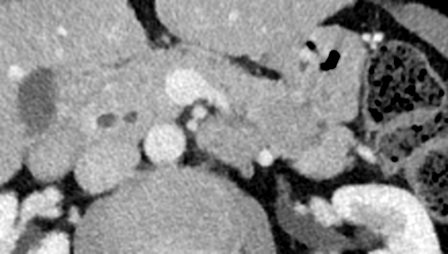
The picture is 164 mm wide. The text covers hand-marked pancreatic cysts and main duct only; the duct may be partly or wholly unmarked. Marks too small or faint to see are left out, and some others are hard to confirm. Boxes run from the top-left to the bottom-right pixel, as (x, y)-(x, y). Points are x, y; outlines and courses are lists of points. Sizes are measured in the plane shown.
Abdominal CT after intravenous contrast, axial slice, field limited to the pancreas and its surroundings, soft-tissue window.
The main duct crosses this plane, about 2 mm in caliber. Main duct: (225, 89).